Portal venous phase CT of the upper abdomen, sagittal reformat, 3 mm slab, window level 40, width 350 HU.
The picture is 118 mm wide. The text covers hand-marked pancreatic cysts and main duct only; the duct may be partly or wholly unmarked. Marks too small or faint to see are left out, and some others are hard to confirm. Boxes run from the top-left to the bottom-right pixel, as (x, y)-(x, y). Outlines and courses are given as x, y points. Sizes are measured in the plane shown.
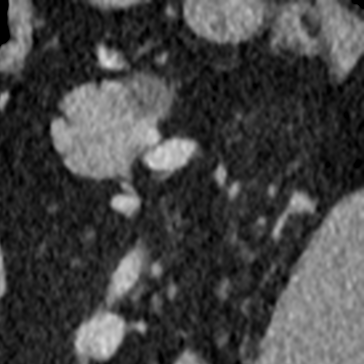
There is a pancreatic cystic lesion, measuring about 16 mm on this plane. Position of the cyst: (126, 72)-(173, 119).